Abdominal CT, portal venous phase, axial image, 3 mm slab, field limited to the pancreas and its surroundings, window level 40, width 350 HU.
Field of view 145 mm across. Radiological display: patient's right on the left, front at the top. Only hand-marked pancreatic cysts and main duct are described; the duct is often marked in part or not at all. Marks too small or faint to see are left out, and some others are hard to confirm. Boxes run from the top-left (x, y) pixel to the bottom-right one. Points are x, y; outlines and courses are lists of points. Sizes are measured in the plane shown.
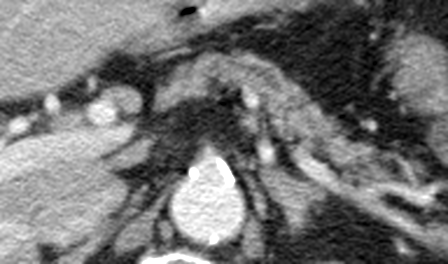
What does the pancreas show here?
A 20 mm stretch of the main pancreatic duct lies in the plane, about 3 mm in caliber. The main duct runs through 233,63 257,70 277,87.